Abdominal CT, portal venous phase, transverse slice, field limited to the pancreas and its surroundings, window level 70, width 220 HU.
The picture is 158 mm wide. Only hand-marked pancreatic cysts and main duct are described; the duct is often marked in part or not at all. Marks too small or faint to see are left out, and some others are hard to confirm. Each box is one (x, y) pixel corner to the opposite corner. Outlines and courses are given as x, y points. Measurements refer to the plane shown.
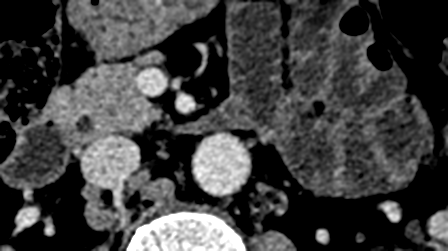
No pancreatic cyst is seen on this slice. The main duct crosses this plane, about 3 mm in caliber. Main duct at (110, 111).